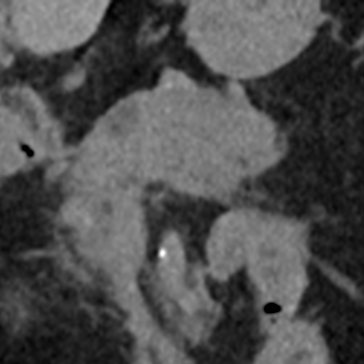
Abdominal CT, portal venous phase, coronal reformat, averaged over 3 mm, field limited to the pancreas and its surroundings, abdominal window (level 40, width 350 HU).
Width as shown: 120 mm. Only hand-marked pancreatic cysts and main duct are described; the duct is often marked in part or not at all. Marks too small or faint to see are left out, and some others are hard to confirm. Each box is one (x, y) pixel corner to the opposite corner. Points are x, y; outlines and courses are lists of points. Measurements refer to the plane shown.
{"cysts": "There is a pancreatic cyst, measuring about 14 by 10 mm on this plane.", "measurements": "Its attenuation is about 5 HU.", "position": "Position of the cyst: (105, 102) to (138, 137).", "impression": "Pancreatic cyst, up to 14 mm."}